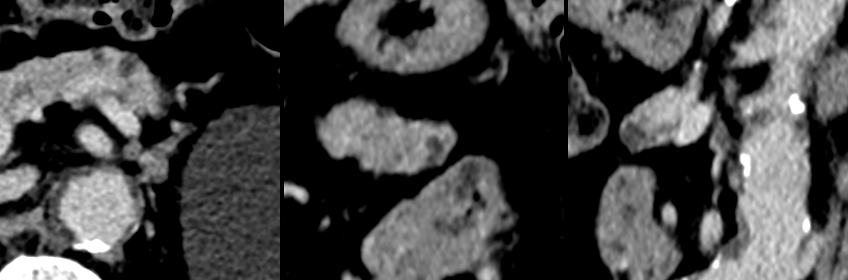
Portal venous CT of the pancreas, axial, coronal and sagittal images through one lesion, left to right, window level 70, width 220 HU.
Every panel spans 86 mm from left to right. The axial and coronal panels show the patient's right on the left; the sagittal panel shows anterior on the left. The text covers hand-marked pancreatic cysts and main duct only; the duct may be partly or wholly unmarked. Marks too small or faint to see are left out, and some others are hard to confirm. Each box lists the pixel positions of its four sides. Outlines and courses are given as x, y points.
Description: The three planes cross in a pancreatic cyst. Here it spans about 6 mm from side to side, 6 mm from front to back and 9 mm from top to bottom. One further cyst is also in view. The main pancreatic duct is visible on the sagittal panel, about 3 mm in diameter. The lesion comes within 1 mm of the main duct. Cyst on the axial panel at left=118, top=57, right=136, bottom=76. The edge of the cyst on the coronal panel runs through (432, 135) (440, 137) (443, 141) (443, 152) (439, 159) (429, 163) (427, 161) (428, 152) (426, 142). The edge of the cyst on the sagittal panel runs through (631, 120) (637, 123) (645, 133) (645, 138) (634, 149) (629, 147) (625, 138) (625, 127) (627, 122).
IMPRESSION: Pancreatic cyst, up to 9 mm.